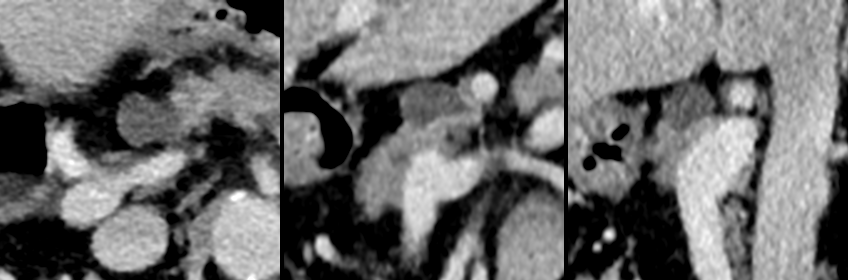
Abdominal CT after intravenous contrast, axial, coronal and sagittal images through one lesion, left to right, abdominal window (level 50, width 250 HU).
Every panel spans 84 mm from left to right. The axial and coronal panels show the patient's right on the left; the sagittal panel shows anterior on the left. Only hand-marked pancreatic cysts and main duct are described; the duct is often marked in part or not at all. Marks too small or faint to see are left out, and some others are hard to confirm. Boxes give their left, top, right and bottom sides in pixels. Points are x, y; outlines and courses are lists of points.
- Lesion: Pancreatic cyst, seen in three planes. Dimensions on these planes: 17 (transverse) x 15 (AP) x 16 (craniocaudal) mm. Volume: about 1.6 mL.
- Measurements: It measures about 15 HU.
- Position: Cyst on the axial panel: left=118, top=95, right=173, bottom=143. Position of the cyst on the coronal panel: left=400, top=79, right=456, bottom=127. Cyst on the sagittal panel: left=663, top=80, right=712, bottom=132.
- Impression: 17 mm cyst in the pancreas.